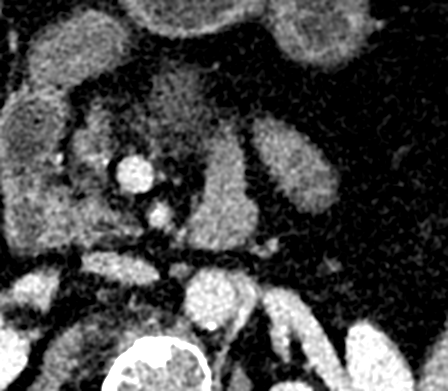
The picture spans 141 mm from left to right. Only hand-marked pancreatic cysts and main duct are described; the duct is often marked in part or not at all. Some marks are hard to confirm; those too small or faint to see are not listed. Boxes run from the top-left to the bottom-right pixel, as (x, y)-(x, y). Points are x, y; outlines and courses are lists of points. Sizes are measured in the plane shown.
CT of the pancreas, axial slice, 3 mm slab, window level 50, width 300 HU.
- Cysts: This slice shows a cyst in the pancreas, about 20 x 16 mm.
- Position: Cyst at (154, 68)-(203, 129).
- Impression: Pancreatic cyst.